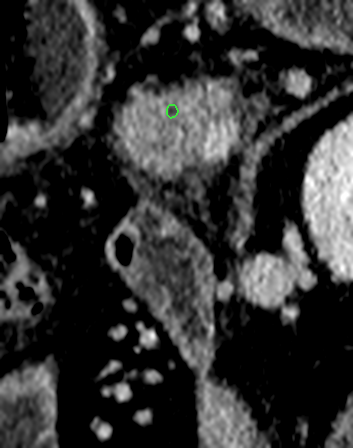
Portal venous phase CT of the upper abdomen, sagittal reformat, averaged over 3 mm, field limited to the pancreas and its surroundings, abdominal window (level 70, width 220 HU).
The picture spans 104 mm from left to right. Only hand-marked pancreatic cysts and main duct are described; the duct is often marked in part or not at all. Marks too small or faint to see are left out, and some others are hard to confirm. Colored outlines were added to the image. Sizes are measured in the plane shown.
Findings: The structure outlined in green is the main pancreatic duct. No pancreatic cyst is seen on this plane. The main pancreatic duct is cut across, about 2 mm in diameter.
IMPRESSION: Main duct up to about 2 mm wide where seen.